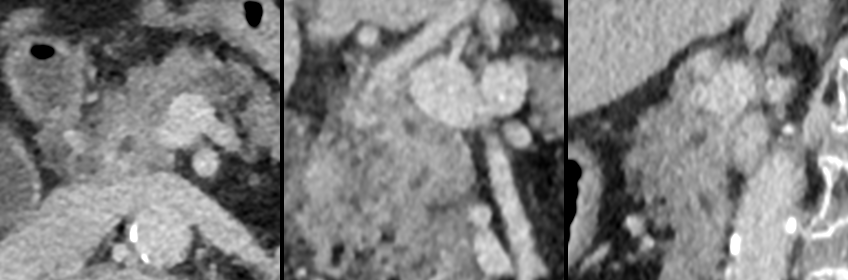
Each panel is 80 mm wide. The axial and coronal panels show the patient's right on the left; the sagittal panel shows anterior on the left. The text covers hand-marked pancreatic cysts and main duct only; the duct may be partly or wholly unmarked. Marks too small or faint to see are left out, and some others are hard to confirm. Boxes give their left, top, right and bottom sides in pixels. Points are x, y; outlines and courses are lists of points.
Portal venous CT of the pancreas, axial, coronal and sagittal images through one lesion, left to right, window level 40, width 350 HU.
Findings: Pancreatic cystic lesion, seen in three planes. On these planes it measures about 5 mm transverse, 6 mm anteroposterior and 6 mm craniocaudal. The main pancreatic duct is visible on the coronal and sagittal panels, about 3 mm in diameter. Cyst on the axial panel at left=118, top=135, right=134, bottom=152. Position of the cyst on the coronal panel: left=403, top=119, right=418, bottom=135. Cyst on the sagittal panel: left=686, top=130, right=706, bottom=149.
Summary: 6 mm cystic lesion in the pancreas.